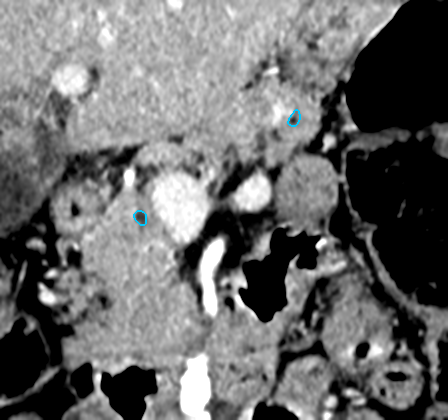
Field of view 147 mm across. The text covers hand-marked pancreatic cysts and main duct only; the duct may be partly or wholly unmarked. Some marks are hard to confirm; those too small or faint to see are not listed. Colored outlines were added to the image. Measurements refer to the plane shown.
Portal venous phase CT of the upper abdomen, coronal reformatted image, 2 mm slab, field of view limited to the pancreatic region, window level 70, width 220 HU.
The blue outline marks the main pancreatic duct. No pancreatic cyst is seen on this plane. The main pancreatic duct meets this plane in two places, about 3 mm in caliber.